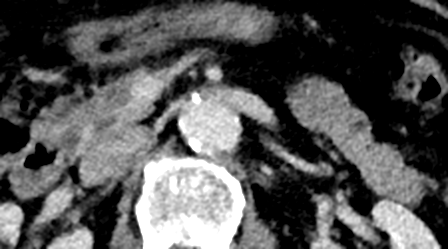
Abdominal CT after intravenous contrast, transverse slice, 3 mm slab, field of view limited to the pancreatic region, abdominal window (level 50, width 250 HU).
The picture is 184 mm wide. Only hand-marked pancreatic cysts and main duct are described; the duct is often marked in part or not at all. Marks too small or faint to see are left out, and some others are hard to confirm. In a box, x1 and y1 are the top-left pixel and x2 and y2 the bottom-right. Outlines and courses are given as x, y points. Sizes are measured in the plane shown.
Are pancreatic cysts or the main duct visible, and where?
This slice does not pass through a cyst. The main duct crosses this plane, about 4 mm in caliber. Main duct at (105, 123).